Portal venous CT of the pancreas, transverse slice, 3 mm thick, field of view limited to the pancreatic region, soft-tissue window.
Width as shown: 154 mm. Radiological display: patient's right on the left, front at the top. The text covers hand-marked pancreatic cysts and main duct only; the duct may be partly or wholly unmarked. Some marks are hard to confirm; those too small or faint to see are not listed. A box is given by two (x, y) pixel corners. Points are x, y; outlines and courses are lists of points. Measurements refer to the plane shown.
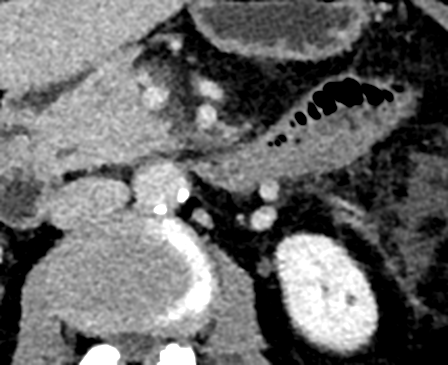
On this image: This slice does not pass through a cyst. The main duct crosses this plane, about 3 mm in caliber. Main duct at (67, 151).
Summary: Main duct up to about 3 mm wide where seen.